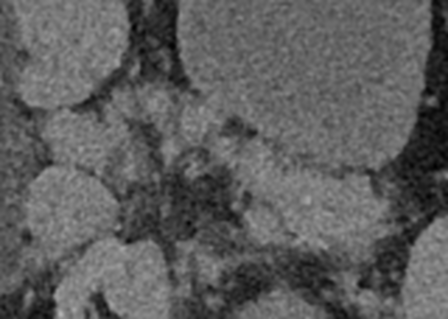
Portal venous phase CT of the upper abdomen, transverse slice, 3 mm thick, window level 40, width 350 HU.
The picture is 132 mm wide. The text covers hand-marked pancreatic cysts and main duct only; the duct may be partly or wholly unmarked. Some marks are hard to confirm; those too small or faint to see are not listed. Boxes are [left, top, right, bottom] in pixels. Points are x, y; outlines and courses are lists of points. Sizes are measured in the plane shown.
No pancreatic cyst is seen on this slice. The main duct crosses this plane, about 3 mm wide. Main duct: (332, 209).